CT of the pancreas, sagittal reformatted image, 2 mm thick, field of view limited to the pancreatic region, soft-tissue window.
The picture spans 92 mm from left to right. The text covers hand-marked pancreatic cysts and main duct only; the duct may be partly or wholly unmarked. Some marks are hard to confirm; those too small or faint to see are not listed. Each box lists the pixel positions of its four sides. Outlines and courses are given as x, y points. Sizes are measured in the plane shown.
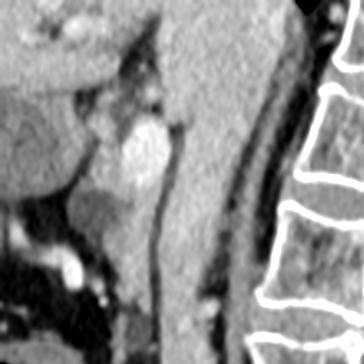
This plane shows two cysts in the pancreas. From left to right on the picture: The first is about 1.6 x 1.4 cm. The second is about 14 x 6 mm. The attenuation of the first is about 10 HU. The attenuation of the second is about 10 HU. Outline of the first cyst: (78, 190) (107, 191) (127, 204) (120, 212) (121, 224) (117, 228) (105, 231) (97, 241) (87, 241) (70, 224) (68, 217) (69, 199) (72, 193). Outline of the second cyst: (133, 300) (137, 301) (142, 313) (150, 323) (148, 331) (149, 345) (136, 354) (128, 355) (125, 347) (126, 317) (124, 310).